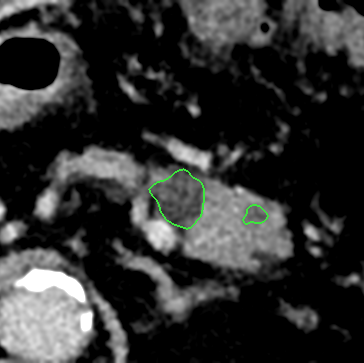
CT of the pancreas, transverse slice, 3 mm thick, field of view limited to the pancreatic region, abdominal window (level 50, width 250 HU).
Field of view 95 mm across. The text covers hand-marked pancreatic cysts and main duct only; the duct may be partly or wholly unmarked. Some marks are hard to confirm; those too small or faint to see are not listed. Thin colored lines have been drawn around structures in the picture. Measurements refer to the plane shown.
The green outlines mark pancreatic cysts. Two pancreatic cysts are seen on this slice. From left to right on the picture: The first is about 15 by 14 mm. The second measures about 6 by 4 mm. The first measures about 5 HU, against about 50 HU in the tissue around it.